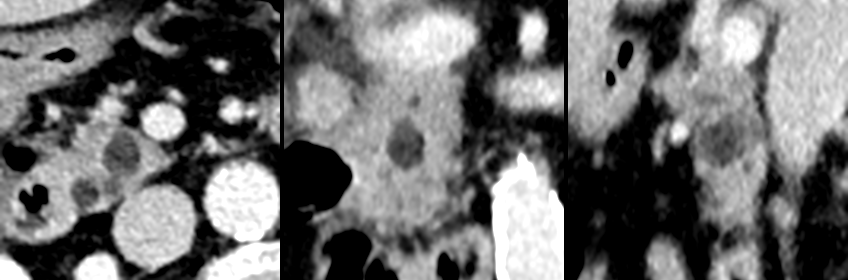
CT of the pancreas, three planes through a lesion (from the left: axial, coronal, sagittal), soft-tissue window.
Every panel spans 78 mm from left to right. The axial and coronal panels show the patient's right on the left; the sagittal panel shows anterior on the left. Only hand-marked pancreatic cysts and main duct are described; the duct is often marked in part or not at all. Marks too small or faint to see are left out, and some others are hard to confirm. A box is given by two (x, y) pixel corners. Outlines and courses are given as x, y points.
{"lesion": "The three planes cross in a pancreatic cystic lesion. On these planes it measures about 11 mm transverse, 13 mm anteroposterior and 13 mm craniocaudal. Volume: about 0.9 mL. It extends beyond these planes, to about 18 mm at its longest.", "measurements": "Its attenuation is about 10 HU.", "main duct": "The main pancreatic duct is visible on the coronal and sagittal panels, about 3 mm wide.", "position": "Position of the cyst on the axial panel: (102, 132)-(139, 176). Cyst on the coronal panel: (387, 121)-(423, 167). Position of the cyst on the sagittal panel: (700, 118)-(745, 164).", "impression": "18 mm cystic lesion in the pancreas."}